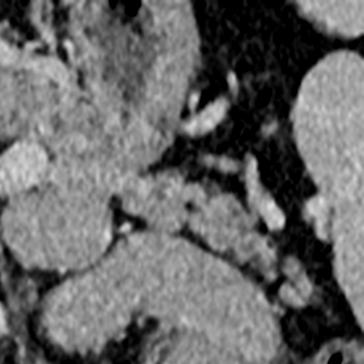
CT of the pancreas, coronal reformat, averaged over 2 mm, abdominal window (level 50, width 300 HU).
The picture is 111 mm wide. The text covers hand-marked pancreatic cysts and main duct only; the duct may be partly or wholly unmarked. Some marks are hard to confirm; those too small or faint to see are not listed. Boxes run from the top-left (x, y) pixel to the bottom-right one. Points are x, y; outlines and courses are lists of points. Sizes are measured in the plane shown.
On this image: A cystic lesion is seen in the pancreas; it measures about 5 mm here. Position of the cyst: (191, 207).
IMPRESSION: Pancreatic cystic lesion.